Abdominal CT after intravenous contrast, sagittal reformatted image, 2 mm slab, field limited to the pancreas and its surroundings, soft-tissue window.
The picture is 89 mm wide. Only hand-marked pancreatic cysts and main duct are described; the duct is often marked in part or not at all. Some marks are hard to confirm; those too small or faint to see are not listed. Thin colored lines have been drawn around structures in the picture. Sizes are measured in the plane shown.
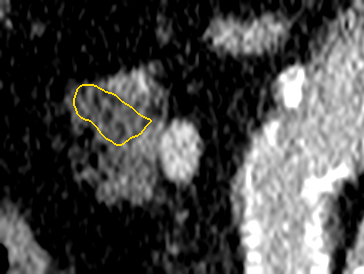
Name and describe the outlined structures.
The yellow outline marks a pancreatic cyst. Pancreatic cyst, about 19 by 10 mm in this plane. It measures about 10 HU.